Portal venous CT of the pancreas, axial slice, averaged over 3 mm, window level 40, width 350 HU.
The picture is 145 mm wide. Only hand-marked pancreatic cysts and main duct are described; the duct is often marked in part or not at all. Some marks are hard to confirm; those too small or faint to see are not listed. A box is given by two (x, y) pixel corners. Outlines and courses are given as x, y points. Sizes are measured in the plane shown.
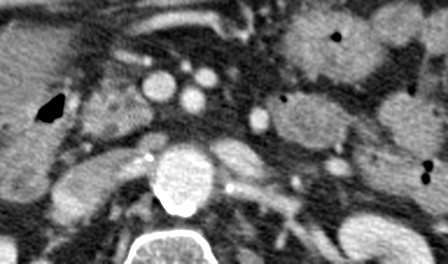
There is a pancreatic cystic lesion, measuring about 3 mm on this slice. The main duct crosses this plane, about 3 mm in diameter. Cyst at (132, 103). Main duct: (113, 107).